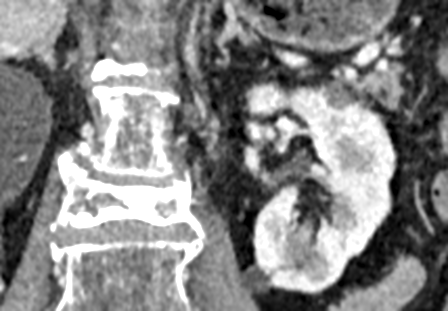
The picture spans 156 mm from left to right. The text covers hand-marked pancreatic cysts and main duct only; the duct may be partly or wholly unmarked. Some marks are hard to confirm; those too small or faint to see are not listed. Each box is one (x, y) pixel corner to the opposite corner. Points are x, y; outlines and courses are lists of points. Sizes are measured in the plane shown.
Abdominal CT after intravenous contrast, coronal reconstruction, window level 40, width 350 HU.
FINDINGS: This plane shows a cyst in the pancreas, about 4 mm. Cyst: (383, 93).
Conclusion: Pancreatic cyst.